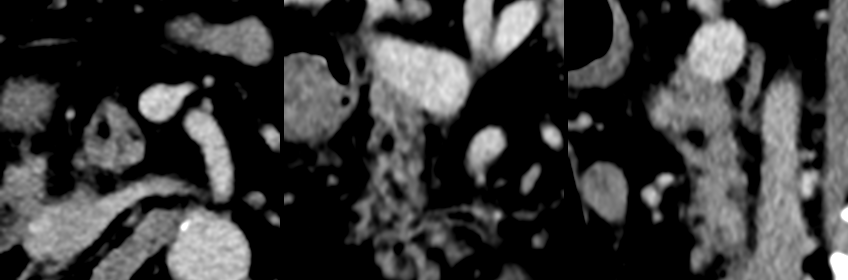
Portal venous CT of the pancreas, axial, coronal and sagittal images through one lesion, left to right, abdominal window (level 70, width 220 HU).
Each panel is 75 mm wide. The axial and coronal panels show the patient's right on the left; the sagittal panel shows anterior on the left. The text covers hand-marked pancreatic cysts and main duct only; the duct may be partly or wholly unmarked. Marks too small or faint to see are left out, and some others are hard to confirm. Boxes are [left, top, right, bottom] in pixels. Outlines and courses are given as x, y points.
- Lesion: All three panels show a cystic lesion in the pancreas. On these planes it measures about 5 mm transverse, 8 mm anteroposterior and 10 mm craniocaudal.
- Main duct: The main pancreatic duct is visible on the coronal panel, about 3 mm wide.
- Position: Position of the cyst on the axial panel: [94, 116, 111, 142]. Outline of the cyst on the coronal panel: 383,122 392,130 395,139 394,150 389,158 379,150 379,131 380,124. The edge of the cyst on the sagittal panel runs through 690,117 694,117 698,121 708,137 707,145 702,153 697,152 681,135 685,123.
- Impression: 10 mm cystic lesion in the pancreas.